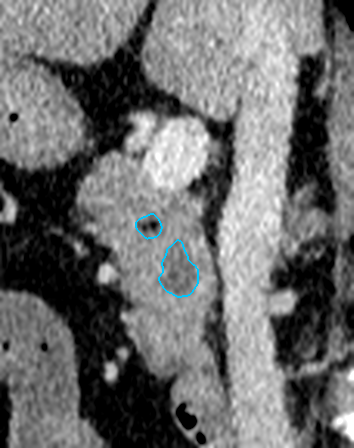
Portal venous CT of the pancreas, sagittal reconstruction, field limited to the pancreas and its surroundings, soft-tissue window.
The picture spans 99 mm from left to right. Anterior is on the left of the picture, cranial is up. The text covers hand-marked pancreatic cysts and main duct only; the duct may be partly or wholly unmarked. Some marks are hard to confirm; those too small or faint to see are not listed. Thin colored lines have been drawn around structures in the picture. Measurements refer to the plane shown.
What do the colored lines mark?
The blue outlines mark pancreatic cysts. This plane shows two cysts in the pancreas. They are listed from left to right on the picture. The first measures about 7 by 6 mm. The second is about 1.5 x 1.0 cm. The second measures about 40 HU, against about 85 HU in the tissue around it.